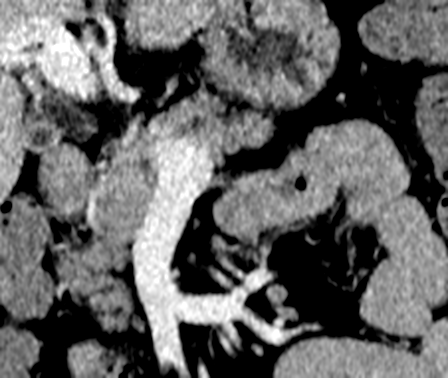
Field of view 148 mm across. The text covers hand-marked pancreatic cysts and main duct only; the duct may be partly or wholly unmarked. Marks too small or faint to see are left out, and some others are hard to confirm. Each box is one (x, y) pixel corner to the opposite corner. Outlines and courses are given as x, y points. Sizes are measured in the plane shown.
Portal venous phase CT of the upper abdomen, coronal reformatted image, averaged over 2 mm, soft-tissue window.
This plane does not pass through a cyst. The main duct is cut in two separate segments on this plane, about 3 mm wide. First duct segment at (144, 164). Position of the second duct segment: (197, 120).